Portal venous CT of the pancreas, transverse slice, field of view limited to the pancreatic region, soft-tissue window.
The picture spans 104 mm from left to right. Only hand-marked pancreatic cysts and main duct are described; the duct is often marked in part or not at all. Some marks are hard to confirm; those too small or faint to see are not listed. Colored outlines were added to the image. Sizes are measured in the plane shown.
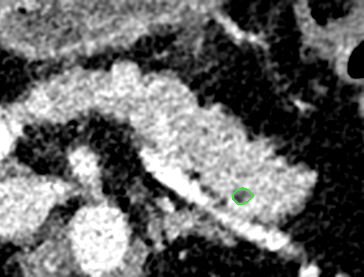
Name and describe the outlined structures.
The green outline marks a pancreatic cyst. This slice shows a cyst in the pancreas, about 5 mm.